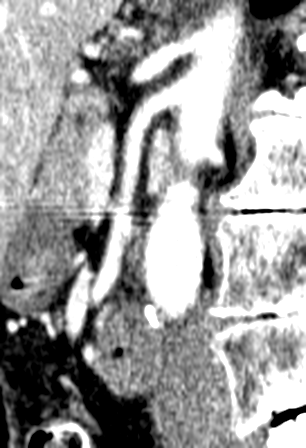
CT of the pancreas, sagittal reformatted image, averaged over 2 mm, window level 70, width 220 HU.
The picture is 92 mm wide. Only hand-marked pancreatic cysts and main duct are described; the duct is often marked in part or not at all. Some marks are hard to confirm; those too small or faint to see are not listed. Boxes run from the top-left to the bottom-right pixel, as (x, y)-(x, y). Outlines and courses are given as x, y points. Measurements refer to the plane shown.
FINDINGS: This plane does not pass through a cyst. The main duct crosses this plane, about 3 mm in caliber. Position of the main duct: (79, 119).
Summary: Main pancreatic duct up to about 3 mm in this view.